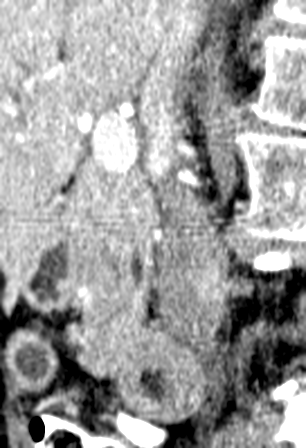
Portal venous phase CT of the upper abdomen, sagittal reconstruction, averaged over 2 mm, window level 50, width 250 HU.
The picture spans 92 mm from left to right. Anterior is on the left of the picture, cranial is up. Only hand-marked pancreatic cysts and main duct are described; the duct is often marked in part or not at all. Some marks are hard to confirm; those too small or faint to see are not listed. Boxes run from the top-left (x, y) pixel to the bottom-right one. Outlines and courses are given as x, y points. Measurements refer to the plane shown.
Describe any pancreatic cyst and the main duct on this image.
No pancreatic cyst is seen on this plane. The main pancreatic duct is cut across, about 3 mm in caliber. Main duct: (137, 268).